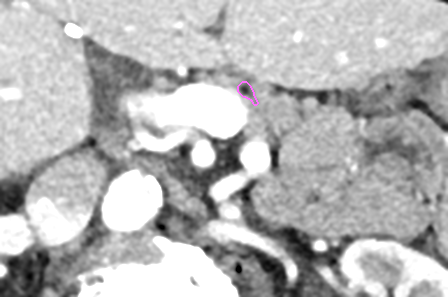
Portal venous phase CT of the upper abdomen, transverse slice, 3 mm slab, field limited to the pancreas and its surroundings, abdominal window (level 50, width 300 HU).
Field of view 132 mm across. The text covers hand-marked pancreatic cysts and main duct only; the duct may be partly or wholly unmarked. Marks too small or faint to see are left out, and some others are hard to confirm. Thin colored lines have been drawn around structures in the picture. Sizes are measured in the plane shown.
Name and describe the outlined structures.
The pink outline marks the main pancreatic duct. No pancreatic cyst is seen on this slice. The main pancreatic duct is cut across, about 3 mm wide.